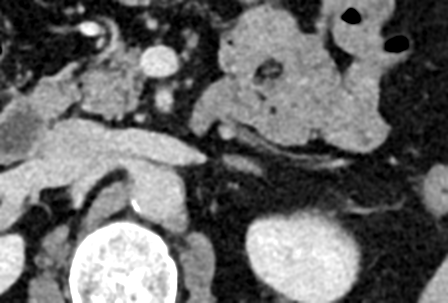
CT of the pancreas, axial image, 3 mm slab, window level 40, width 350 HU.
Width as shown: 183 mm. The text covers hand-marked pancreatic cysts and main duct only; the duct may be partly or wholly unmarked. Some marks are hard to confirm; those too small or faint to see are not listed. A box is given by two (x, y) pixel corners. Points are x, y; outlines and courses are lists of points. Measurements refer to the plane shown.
Findings: The main pancreatic duct is cut across, about 3 mm in caliber. Position of the main duct: (126, 94).
Summary: Main duct up to about 3 mm wide where seen.